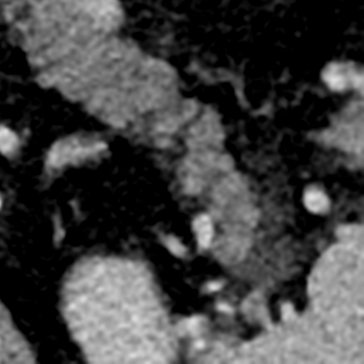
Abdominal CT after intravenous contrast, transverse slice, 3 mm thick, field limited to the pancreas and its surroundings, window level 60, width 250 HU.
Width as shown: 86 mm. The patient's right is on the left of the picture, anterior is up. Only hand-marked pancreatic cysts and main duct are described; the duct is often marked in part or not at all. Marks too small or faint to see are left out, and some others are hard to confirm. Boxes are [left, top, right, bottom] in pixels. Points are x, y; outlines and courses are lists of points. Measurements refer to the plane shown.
- Cysts: This slice shows a cystic lesion in the pancreas, about 14 x 10 mm.
- Measurements: Its attenuation is about 5 HU.
- Position: The edge of the cyst runs through 280,241 289,243 294,251 295,268 287,278 271,286 264,286 239,273 240,264 253,247 262,243.
- Impression: Cystic lesion in the pancreas.